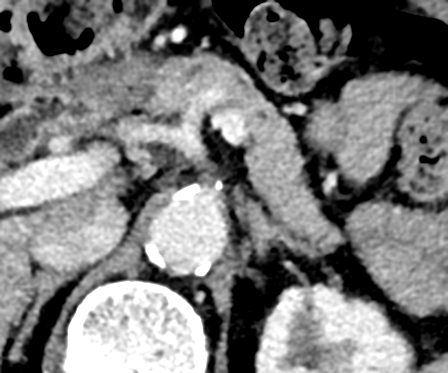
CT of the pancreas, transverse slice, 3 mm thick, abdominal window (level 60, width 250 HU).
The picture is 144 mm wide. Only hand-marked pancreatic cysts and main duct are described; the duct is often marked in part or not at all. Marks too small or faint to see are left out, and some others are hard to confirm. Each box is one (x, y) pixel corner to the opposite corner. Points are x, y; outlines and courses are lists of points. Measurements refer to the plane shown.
Findings: No pancreatic cyst is seen on this slice. The main duct is cut in three separate segments on this slice, about 3 mm wide. First duct segment: (195, 69). Second duct segment: (241, 81). Third duct segment at (261, 114).
Impression: Main duct up to about 3 mm wide where seen.